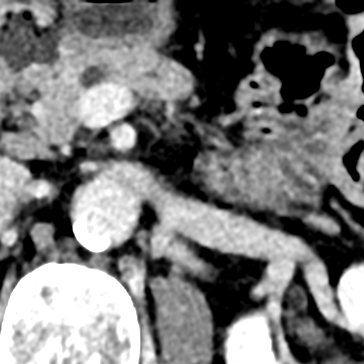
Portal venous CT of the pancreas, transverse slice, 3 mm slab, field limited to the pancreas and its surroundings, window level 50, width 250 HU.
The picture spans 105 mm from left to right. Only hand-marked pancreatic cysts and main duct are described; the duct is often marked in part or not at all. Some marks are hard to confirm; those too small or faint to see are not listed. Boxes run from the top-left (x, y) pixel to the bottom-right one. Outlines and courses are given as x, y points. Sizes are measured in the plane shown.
On this image: The main duct crosses this plane, about 5 mm wide. Main duct at (105, 68).
IMPRESSION: Main pancreatic duct up to about 5 mm in this view.